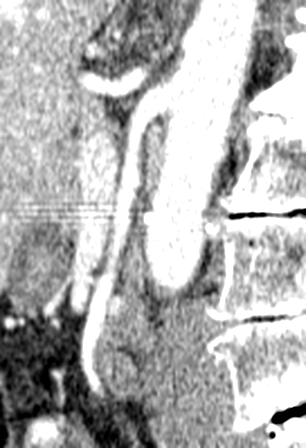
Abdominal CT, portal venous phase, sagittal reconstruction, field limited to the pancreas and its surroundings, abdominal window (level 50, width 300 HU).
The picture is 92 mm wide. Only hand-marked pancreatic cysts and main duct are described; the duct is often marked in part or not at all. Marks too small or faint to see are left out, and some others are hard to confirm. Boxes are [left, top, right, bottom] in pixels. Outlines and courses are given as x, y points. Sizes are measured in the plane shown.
On this image: No pancreatic cyst is seen on this plane. The main duct crosses this plane, about 3 mm in diameter. Main duct: (74, 132).
Impression: Main pancreatic duct up to about 3 mm in this view.